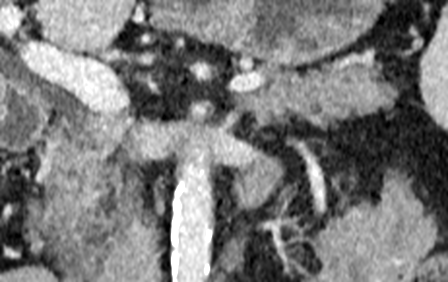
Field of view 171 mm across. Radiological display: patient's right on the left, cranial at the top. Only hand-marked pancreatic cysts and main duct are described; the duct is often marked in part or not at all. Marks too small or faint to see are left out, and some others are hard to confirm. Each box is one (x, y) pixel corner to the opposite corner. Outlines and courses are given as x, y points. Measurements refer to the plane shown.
Portal venous CT of the pancreas, coronal reconstruction, averaged over 2 mm, field limited to the pancreas and its surroundings, abdominal window (level 40, width 350 HU).
This plane shows two cysts in the pancreas. They are listed from left to right on the picture. The first measures about 4 mm. The second is about 3 mm. First cyst: (316, 108). Position of the second cyst: (347, 79).